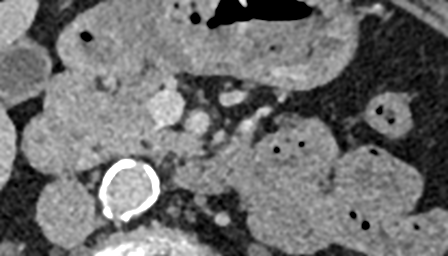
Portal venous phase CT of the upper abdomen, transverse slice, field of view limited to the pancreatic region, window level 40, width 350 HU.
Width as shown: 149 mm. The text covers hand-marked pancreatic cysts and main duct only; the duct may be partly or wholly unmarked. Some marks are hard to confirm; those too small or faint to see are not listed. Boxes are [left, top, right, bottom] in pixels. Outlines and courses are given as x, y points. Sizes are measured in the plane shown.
No pancreatic cyst is seen on this slice. The main duct crosses this plane, about 3 mm in diameter. Main duct: (96, 148).